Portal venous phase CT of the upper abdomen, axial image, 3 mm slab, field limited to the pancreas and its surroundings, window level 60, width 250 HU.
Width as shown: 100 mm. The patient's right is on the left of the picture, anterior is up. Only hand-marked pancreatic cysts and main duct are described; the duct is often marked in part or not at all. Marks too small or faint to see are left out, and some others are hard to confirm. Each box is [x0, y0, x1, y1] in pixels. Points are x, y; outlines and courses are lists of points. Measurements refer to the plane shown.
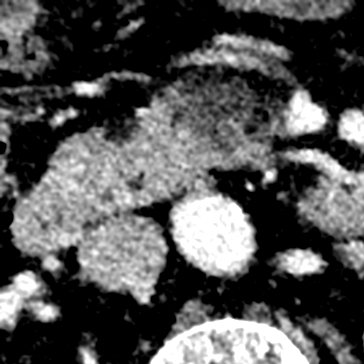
Description: Pancreatic cyst, about 23 x 14 mm in this plane. The main duct crosses this plane, about 4 mm in caliber. Cyst: [179, 75, 257, 123]. Position of the main duct: (137, 182).
Summary: Cyst in the pancreas. Main pancreatic duct up to about 4 mm in this view.